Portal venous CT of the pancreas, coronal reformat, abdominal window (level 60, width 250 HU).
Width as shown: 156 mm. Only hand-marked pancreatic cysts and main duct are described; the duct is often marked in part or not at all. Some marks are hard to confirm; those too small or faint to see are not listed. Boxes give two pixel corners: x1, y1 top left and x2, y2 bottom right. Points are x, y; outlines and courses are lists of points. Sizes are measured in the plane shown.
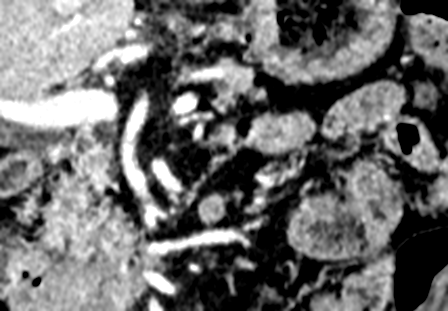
- Cysts: There is a pancreatic cystic lesion, measuring about 4 mm on this plane.
- Position: Cyst at (221, 83).
- Impression: Pancreatic cystic lesion.